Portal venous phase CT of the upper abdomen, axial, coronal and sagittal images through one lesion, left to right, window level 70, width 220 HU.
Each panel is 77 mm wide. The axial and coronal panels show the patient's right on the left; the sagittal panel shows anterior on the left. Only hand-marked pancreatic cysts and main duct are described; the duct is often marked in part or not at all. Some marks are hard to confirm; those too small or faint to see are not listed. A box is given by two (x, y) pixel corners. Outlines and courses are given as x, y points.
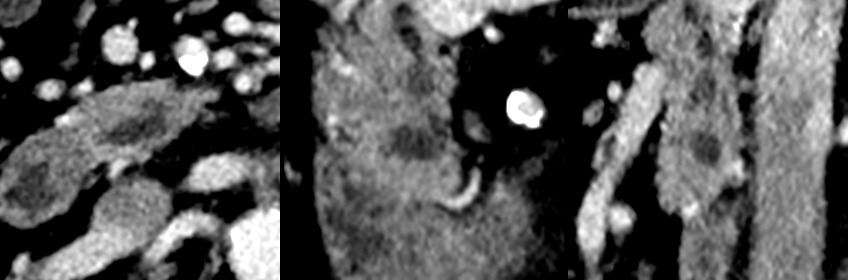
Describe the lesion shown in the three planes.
Pancreatic cyst, seen in three planes. Dimensions on these planes: 19 (transverse) x 13 (AP) x 11 (craniocaudal) mm. One further cyst is also in view. The attenuation of the central lesion is about 5 HU; the surrounding tissue measures about 75 HU. The main duct can be seen on the coronal and sagittal panels, about 5 mm in diameter. The edge of the cyst on the axial panel runs through (149, 99) (163, 103) (166, 106) (164, 116) (167, 126) (162, 135) (153, 138) (144, 138) (136, 143) (124, 145) (99, 140) (100, 136) (106, 130) (123, 119) (148, 114) (152, 110) (146, 108) (144, 103). Cyst on the coronal panel at (384, 125)-(445, 163). Position of the cyst on the sagittal panel: (691, 132)-(720, 166).